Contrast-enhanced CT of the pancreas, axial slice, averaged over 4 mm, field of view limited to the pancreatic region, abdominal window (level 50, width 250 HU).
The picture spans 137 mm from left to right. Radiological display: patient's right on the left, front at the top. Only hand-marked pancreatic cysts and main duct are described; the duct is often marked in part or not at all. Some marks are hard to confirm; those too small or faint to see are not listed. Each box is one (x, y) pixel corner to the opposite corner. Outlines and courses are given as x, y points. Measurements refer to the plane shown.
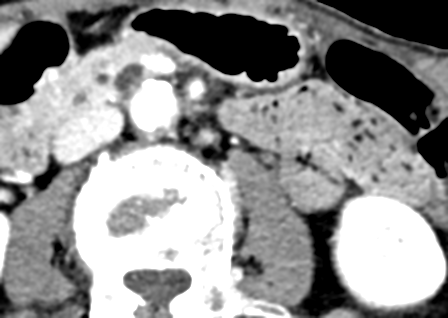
Findings: Pancreatic cystic lesion, about 10 x 5 mm in this plane. The main duct crosses this plane, about 3 mm wide. The edge of the cyst runs through 134,64 141,67 142,73 140,77 124,89 117,88 115,85 117,75 128,66. Main duct at (101, 78).
Impression: Pancreatic cystic lesion. Main pancreatic duct up to about 3 mm in this view.